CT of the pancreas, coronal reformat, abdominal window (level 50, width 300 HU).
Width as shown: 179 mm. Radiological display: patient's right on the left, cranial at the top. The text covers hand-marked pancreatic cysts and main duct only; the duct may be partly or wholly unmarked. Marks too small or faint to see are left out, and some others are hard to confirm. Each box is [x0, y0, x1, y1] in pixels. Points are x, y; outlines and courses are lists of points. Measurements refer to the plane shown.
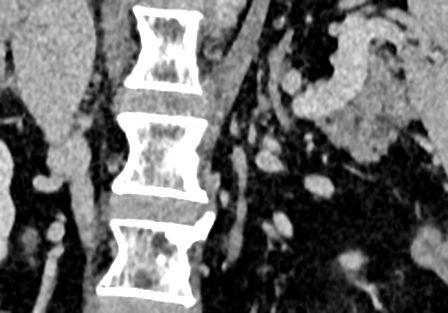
FINDINGS: This plane shows a cystic lesion in the pancreas, about 3 mm. The distance from it to the main pancreatic duct is about 8 mm. A 10 mm stretch of the main pancreatic duct lies in the plane, about 3 mm in caliber. Cyst at (374, 149). Course of the main duct: 354,134 358,119.
Impression: 3 mm cystic lesion in the pancreas. Main duct up to about 3 mm wide where seen.